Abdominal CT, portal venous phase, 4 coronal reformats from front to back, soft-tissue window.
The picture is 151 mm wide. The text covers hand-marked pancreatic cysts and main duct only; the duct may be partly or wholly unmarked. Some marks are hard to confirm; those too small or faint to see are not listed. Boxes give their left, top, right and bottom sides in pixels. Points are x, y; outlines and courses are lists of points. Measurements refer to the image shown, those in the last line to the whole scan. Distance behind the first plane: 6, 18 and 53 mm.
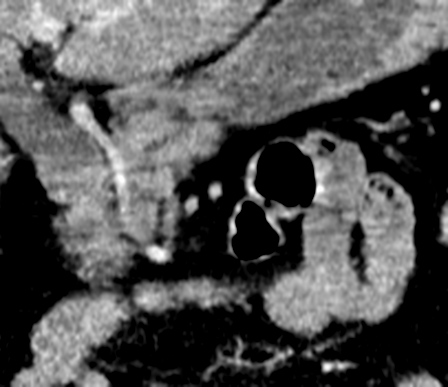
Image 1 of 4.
Two pancreatic cysts are seen on this plane. They are listed from left to right on the picture. The first is about 8 by 4 mm. The second is about 6 x 5 mm. First cyst at left=145, top=138, right=164, bottom=152. Second cyst at left=173, top=106, right=188, bottom=121.
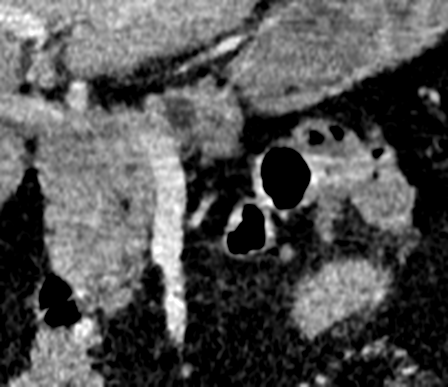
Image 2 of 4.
This plane shows a cyst in the pancreas, about 13 by 10 mm. The main duct is cut in two separate segments on this plane, about 4 mm in diameter. Cyst at left=163, top=98, right=196, bottom=131. First duct segment at (126, 203). Second duct segment: (216, 120).
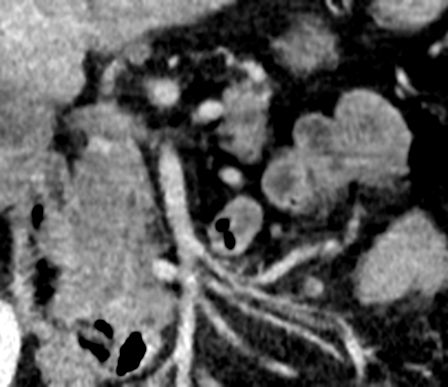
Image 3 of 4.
No pancreatic cyst is seen on this plane. The main duct crosses this plane, about 4 mm in caliber. Position of the main duct: (247, 118).
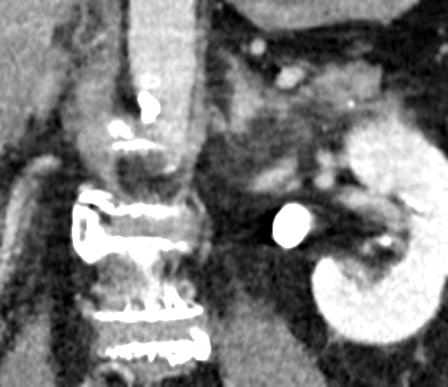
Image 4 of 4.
This plane does not pass through a cyst. The main pancreatic duct is cut across, about 3 mm in diameter. Main duct: (345, 86).
Summary: Two cystic lesions of the pancreas, the largest 14 mm. The main duct measures up to about 4 mm.